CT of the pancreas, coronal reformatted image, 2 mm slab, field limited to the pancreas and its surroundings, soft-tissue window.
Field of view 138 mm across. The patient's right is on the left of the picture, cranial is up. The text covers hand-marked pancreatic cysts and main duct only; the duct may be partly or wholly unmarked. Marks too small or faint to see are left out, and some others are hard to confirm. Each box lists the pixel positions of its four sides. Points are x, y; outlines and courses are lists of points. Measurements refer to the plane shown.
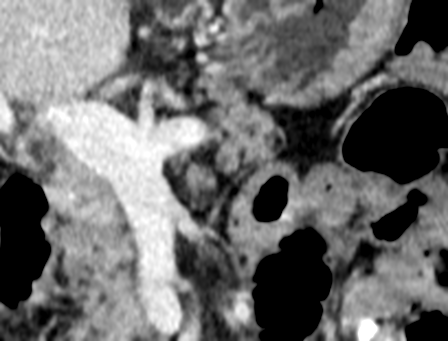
Findings: The main duct crosses this plane, about 2 mm in diameter. Main duct at (250, 126).
Impression: Main duct up to about 2 mm wide where seen.